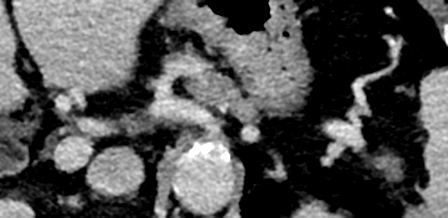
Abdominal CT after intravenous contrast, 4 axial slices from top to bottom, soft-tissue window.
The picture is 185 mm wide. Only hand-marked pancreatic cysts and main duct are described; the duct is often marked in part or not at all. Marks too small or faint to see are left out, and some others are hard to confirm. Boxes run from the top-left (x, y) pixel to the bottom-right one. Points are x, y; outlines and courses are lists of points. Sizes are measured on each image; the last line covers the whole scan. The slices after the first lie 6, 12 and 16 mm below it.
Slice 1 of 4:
A cyst is seen in the pancreas; it measures about 4 mm here. Cyst: (126, 91).
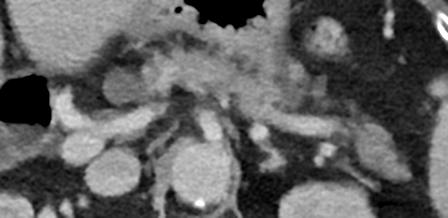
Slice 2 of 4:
Pancreatic cyst, about 17 x 15 mm in this plane. Cyst at (103, 69) to (143, 103).
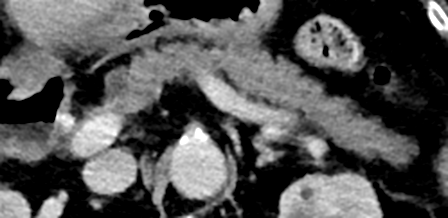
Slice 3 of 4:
There is a pancreatic cyst, measuring about 11 x 9 mm on this slice. Cyst at (108, 72) to (127, 95).
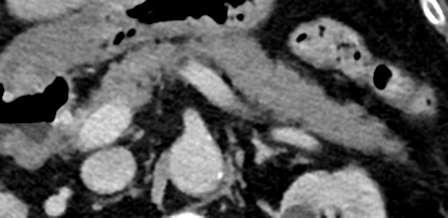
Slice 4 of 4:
There is a pancreatic cyst, measuring about 3 mm on this slice. Position of the cyst: (116, 81).
Conclusion: One cyst in the pancreas, 19 mm.